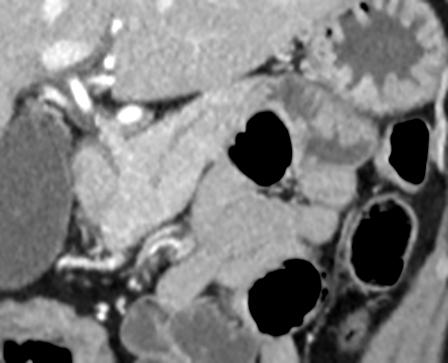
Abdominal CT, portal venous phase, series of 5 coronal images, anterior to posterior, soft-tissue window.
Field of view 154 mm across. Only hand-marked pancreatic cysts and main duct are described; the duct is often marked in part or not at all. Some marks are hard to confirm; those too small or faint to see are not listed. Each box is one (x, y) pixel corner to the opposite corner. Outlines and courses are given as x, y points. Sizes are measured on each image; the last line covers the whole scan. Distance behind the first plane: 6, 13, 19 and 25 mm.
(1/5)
This plane does not pass through a cyst. The main pancreatic duct meets this plane in three places, about 3 mm wide. The first duct segment runs through 154,184 161,159. The second duct segment runs through 171,146 187,126. Position of the third duct segment: (201, 113).
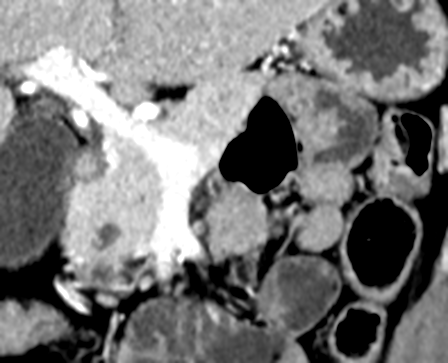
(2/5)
A single pancreatic lesion appears as two separate cystic areas that join on other planes. From left to right on the picture: The first is about 8 x 6 mm. The second measures about 10 by 6 mm. The main pancreatic duct is cut across, about 3 mm in caliber. First part at (91, 264) to (109, 281). Second part at (99, 222) to (117, 249). Main duct: (141, 199).
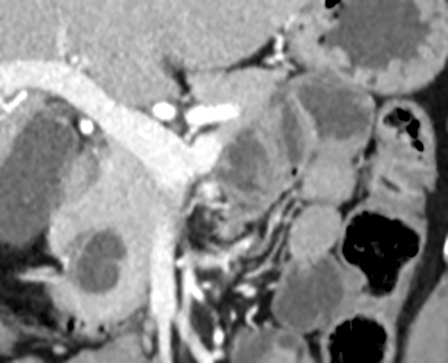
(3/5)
This plane shows a cyst in the pancreas, about 2.4 x 1.6 cm. It measures about 20 HU, against about 125 HU in the tissue around it. The main duct crosses this plane, about 2 mm in diameter. Cyst: (72, 228) to (126, 295). Main duct at (235, 86).
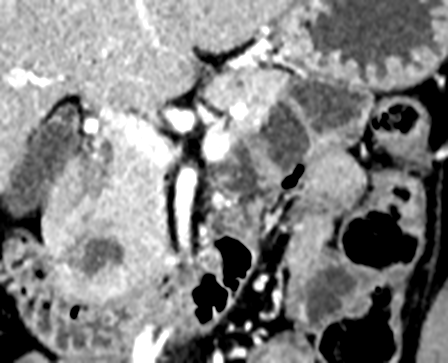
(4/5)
A cyst is seen in the pancreas; it measures about 19 by 11 mm here. Its attenuation is about 25 HU. The main pancreatic duct is cut across, about 2 mm wide. Cyst: (70, 237) to (122, 276). Main duct: (240, 83).
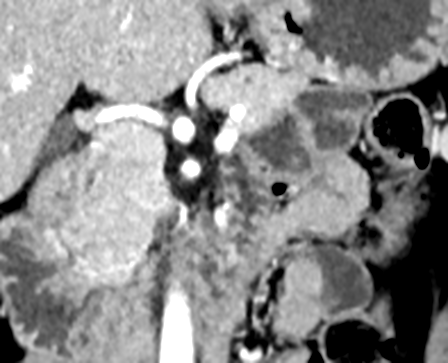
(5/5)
The main duct crosses this plane, about 2 mm in caliber. Main duct: (247, 80).
Conclusion: The largest cyst measures up to 28 mm. The main duct measures up to about 3 mm.